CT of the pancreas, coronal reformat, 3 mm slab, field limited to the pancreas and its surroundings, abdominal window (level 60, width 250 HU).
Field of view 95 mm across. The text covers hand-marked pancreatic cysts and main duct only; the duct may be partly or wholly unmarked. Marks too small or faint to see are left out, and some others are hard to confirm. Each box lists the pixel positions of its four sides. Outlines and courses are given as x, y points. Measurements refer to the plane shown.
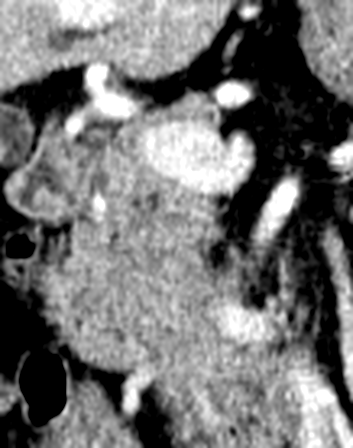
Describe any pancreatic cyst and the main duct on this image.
Pancreatic cyst, about 8 by 5 mm in this plane. Cyst at left=134, top=190, right=161, bottom=209.